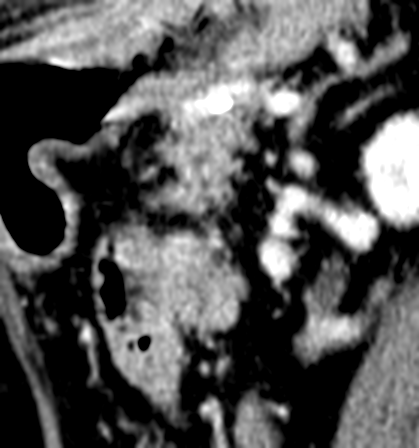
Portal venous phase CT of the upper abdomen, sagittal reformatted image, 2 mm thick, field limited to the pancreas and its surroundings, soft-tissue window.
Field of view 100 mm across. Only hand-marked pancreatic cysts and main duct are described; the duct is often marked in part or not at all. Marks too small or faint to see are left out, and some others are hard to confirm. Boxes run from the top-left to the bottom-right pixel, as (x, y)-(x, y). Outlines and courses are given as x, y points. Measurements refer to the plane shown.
Description: This plane does not pass through a cyst. The main pancreatic duct is cut across, about 2 mm wide. Position of the main duct: (202, 158).
Conclusion: Main pancreatic duct up to about 2 mm in this view.